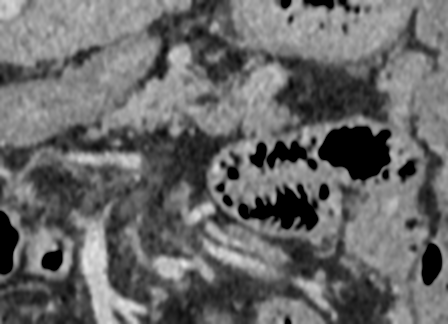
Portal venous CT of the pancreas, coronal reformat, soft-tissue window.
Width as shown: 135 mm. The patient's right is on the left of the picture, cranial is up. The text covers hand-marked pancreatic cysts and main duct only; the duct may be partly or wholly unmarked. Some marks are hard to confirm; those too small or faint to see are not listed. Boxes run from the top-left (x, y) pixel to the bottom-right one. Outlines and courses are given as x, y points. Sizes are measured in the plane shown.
There is a pancreatic cystic lesion, measuring about 4 mm on this plane. Cyst at (154, 104).